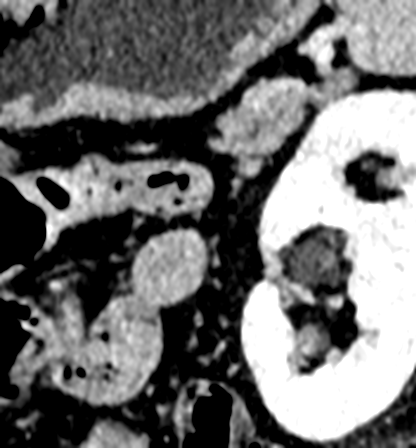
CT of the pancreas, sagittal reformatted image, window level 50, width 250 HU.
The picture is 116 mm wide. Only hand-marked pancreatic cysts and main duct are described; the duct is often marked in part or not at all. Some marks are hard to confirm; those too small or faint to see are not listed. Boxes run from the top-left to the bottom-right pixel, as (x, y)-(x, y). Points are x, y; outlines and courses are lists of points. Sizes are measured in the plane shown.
There is a pancreatic cyst, measuring about 4 mm on this plane. It comes within 1 mm of the main duct here. The main duct crosses this plane, about 2 mm in diameter. Position of the cyst: (253, 133). Main duct at (258, 124).